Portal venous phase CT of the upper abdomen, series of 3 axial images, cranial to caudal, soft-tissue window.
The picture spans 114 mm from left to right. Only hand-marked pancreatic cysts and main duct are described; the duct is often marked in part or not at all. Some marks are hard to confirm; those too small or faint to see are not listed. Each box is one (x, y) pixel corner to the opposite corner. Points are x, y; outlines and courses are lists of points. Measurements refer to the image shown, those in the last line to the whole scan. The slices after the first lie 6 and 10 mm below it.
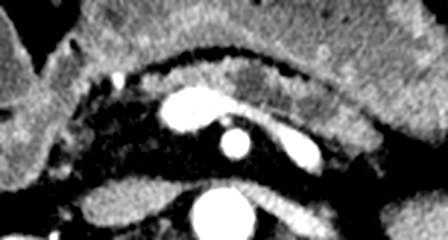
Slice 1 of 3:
There is a pancreatic cyst, measuring about 28 x 11 mm on this slice. It measures about 20 HU. Outline of the cyst: 254,61 259,61 263,64 269,80 272,83 278,83 291,99 299,101 312,97 325,100 333,106 333,115 305,119 298,113 294,105 287,108 278,108 265,101 256,103 238,98 229,77 241,66.
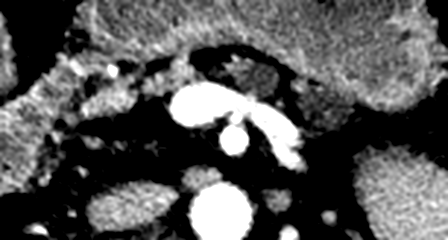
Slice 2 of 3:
One pancreatic cyst appears as two separate parts on this slice. They are listed from left to right on the picture. The first measures about 11 by 8 mm. The second is about 1.4 x 1.1 cm. First part at (237, 62) to (277, 96). Second part: (297, 86) to (350, 129).
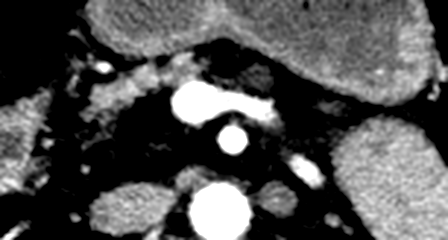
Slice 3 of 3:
There is a pancreatic cyst, measuring about 8 x 6 mm on this slice. Cyst at (242, 65) to (271, 89).
Conclusion: One cyst in the pancreas, 34 mm.